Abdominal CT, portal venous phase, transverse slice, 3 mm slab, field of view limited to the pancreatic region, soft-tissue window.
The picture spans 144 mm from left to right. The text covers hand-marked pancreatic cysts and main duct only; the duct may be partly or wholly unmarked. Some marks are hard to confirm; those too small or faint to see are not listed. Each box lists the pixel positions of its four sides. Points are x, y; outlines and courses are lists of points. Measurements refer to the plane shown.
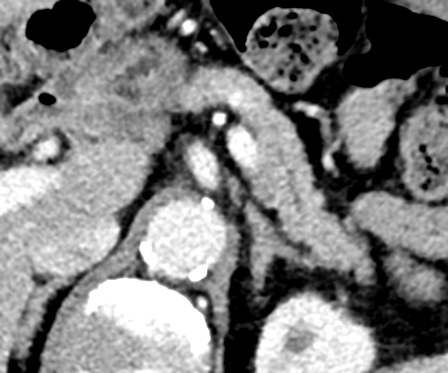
{"cysts": "No pancreatic cyst is seen on this slice.", "main duct": "The main pancreatic duct meets this plane in two places, about 3 mm in caliber.", "position": "First duct segment at (280, 152). The second duct segment runs through (290, 171) (298, 203).", "impression": "Main pancreatic duct up to about 3 mm in this view."}